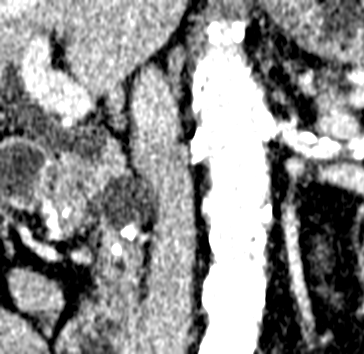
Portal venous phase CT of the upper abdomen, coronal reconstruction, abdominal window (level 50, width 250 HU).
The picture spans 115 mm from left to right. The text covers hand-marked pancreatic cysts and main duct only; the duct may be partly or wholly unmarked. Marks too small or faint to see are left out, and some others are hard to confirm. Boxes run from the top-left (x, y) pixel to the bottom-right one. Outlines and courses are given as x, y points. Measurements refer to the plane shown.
Description: A cystic lesion is seen in the pancreas; it measures about 20 by 15 mm here. Its attenuation is about 10 HU. The main pancreatic duct is cut across, about 3 mm in diameter. Cyst: (98, 175) to (158, 229). Position of the main duct: (80, 185).
Impression: Pancreatic cystic lesion. Main duct up to about 3 mm wide where seen.